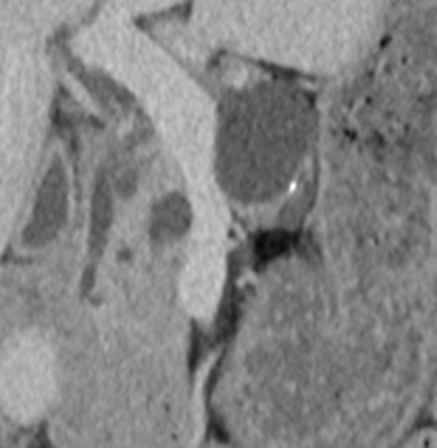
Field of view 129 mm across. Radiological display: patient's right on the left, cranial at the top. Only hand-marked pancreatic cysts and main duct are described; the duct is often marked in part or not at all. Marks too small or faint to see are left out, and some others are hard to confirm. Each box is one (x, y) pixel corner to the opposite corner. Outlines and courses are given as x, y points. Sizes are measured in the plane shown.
Portal venous CT of the pancreas, coronal reformatted image, 2 mm thick, abdominal window (level 50, width 300 HU).
On this image: Six cystic areas are seen in the pancreas on this plane. From left to right on the picture: The first measures about 27 by 6 mm. The second measures about 9 by 5 mm. The third measures about 5 mm. The fourth is about 18 x 12 mm. The fifth measures about 41 by 30 mm. The sixth measures about 8 by 7 mm. The first, second, third, fourth and fifth belong to a single lesion that the plane cuts more than once. The fourth measures about 15 HU. The attenuation of the fifth is about 10 HU; the surrounding tissue measures about 60 HU. The attenuation of the sixth is about 15 HU. The edge of the first area runs through 113,155 120,155 127,161 127,164 126,166 120,166 115,169 106,183 106,195 110,204 110,214 108,225 103,232 102,240 96,242 93,239 92,226 92,219 95,211 92,198 97,183 96,174. The edge of the second area runs through 125,168 135,174 136,181 133,192 128,196 119,195 117,192 117,183. Third area at (131, 135) to (147, 142). The edge of the fourth area runs through 172,192 179,193 187,199 190,204 191,220 184,232 168,235 163,239 161,245 156,247 147,233 146,222 153,212 153,206. The edge of the fifth area runs through 280,74 285,74 297,82 300,92 306,98 314,114 314,120 308,129 307,137 310,148 297,168 293,178 275,198 263,203 232,202 218,180 214,164 214,144 219,105 227,93 239,88 253,88 271,81. Outline of the sixth area: 289,203 305,204 306,213 301,223 287,223 279,213 279,210.
IMPRESSION: Two cystic lesions of the pancreas on this image.